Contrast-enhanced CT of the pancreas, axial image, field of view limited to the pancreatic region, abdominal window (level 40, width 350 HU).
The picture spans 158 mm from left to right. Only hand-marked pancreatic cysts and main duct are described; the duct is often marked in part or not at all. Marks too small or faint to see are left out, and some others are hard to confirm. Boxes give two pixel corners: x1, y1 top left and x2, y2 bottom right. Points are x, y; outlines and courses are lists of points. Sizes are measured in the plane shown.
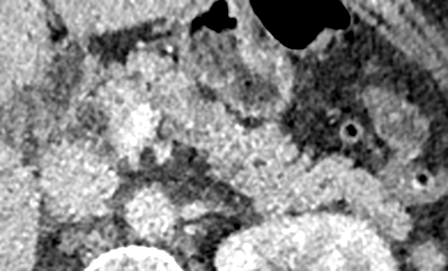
- Cysts: No pancreatic cyst is seen on this slice.
- Main duct: The main duct is cut in three separate segments on this slice, about 3 mm in diameter.
- Position: First duct segment: (135, 76). Position of the second duct segment: (259, 162). Third duct segment at (325, 183).
- Impression: Main duct up to about 3 mm wide where seen.